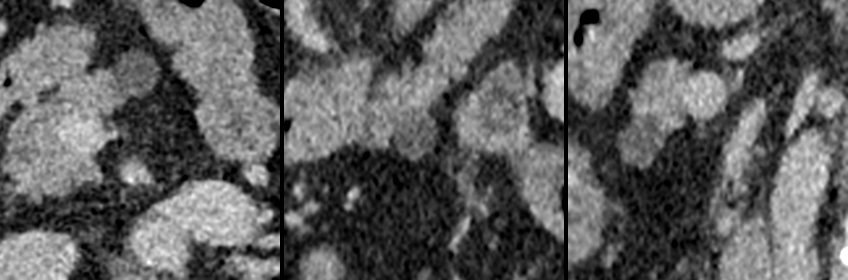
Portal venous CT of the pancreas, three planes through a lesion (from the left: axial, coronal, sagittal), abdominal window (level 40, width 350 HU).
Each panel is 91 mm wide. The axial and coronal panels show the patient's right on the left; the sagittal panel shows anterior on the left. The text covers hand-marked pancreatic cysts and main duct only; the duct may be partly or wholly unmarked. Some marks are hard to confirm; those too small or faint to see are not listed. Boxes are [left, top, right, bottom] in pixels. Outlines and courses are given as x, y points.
- Lesion: Pancreatic cystic lesion, seen in three planes. Here it spans about 13 mm from side to side, 14 mm from front to back and 17 mm from top to bottom. Its volume is about 1.2 mL.
- Measurements: It measures about 0 HU.
- Position: Outline of the cyst on the axial panel: 134,51 141,51 146,54 154,65 154,75 142,92 136,92 123,87 117,77 118,67 125,55. Outline of the cyst on the coronal panel: 413,111 418,112 425,122 431,124 434,131 429,140 430,150 415,155 405,152 395,142 395,133 398,129 396,122 408,117. The edge of the cyst on the sagittal panel runs through 648,114 654,118 656,127 662,135 659,141 659,148 644,162 637,165 631,165 623,158 619,139 621,136 627,134 634,126 638,125.
- Impression: 17 mm cystic lesion in the pancreas.